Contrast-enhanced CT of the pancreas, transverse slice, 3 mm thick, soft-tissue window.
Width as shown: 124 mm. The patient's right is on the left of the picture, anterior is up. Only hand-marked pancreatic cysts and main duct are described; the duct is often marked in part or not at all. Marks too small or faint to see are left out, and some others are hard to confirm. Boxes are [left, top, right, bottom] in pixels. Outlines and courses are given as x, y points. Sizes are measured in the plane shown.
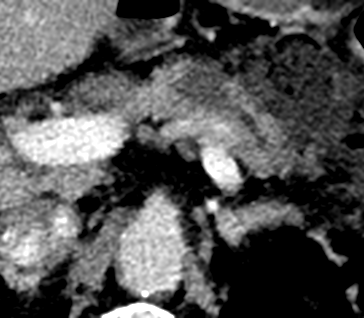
On this image: A cyst is seen in the pancreas; it measures about 17 x 14 mm here. It measures about 30 HU, against about 65 HU in the tissue around it. The main pancreatic duct runs in this plane for about 15 mm, about 4 mm in caliber. Position of the cyst: [175, 63, 223, 104]. The main duct runs through 238,108 252,127 262,141.
Impression: Cyst in the pancreas. Main duct up to about 4 mm wide where seen.